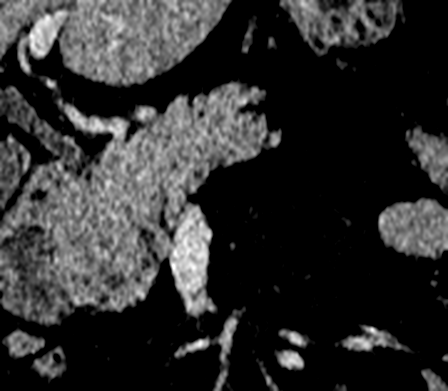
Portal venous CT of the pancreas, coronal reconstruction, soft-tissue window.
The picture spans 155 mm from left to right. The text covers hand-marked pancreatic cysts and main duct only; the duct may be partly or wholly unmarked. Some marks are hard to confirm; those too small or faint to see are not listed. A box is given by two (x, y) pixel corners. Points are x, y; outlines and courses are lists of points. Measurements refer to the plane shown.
On this image: This plane shows three cystic lesions in the pancreas. They are listed from left to right on the picture. The first is about 4 mm. The second is about 4 mm. The third is about 4 mm. First cyst: (104, 244). Position of the second cyst: (174, 163). Third cyst: (198, 174).
Summary: Three pancreatic cysts in this view.